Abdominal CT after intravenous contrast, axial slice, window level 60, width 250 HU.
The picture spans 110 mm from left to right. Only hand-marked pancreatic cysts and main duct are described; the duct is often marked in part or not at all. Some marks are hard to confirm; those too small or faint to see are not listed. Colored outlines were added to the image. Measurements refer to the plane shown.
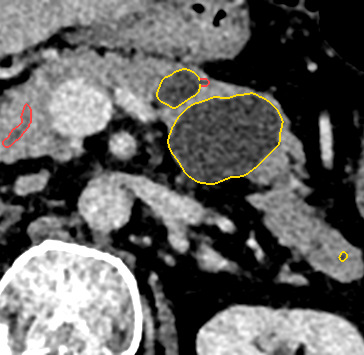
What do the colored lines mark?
The structures outlined in yellow are cystic lesions of the pancreas. The red outline marks the main pancreatic duct. Two pancreatic cystic lesions are seen on this slice. They are listed from left to right on the picture. The first is about 14 x 9 mm. The second is about 3.5 x 2.5 cm. The first measures about 10 HU, against about 60 HU in the tissue around it. The first comes within 1 mm of the main duct here. The second measures about 5 HU. The main pancreatic duct meets this plane in two places, about 3 mm wide.